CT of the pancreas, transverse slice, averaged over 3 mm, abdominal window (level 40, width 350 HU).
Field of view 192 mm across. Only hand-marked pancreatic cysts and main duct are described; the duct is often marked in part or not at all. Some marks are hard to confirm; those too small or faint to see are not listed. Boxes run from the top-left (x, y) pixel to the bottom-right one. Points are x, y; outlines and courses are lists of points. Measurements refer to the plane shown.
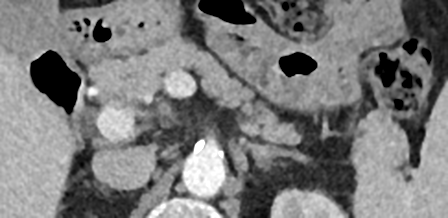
- Cysts: No pancreatic cyst is seen on this slice.
- Main duct: The main pancreatic duct is cut across, about 3 mm wide.
- Position: Main duct at (129, 75).
- Impression: Main pancreatic duct up to about 3 mm in this view.